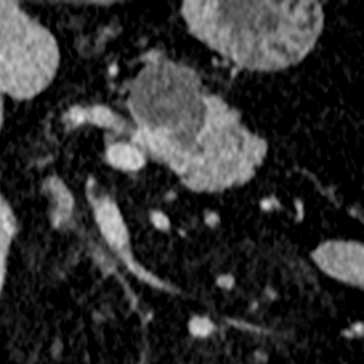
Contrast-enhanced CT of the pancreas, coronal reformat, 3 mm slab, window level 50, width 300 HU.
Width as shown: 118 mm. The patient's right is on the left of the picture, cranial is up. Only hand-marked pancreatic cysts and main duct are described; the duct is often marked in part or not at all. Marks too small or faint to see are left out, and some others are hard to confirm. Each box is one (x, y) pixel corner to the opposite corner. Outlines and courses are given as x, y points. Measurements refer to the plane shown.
Findings: There is a pancreatic cyst, measuring about 33 x 23 mm on this plane. It measures about 10 HU. Cyst: (129, 62) to (205, 153).
Impression: Pancreatic cyst.